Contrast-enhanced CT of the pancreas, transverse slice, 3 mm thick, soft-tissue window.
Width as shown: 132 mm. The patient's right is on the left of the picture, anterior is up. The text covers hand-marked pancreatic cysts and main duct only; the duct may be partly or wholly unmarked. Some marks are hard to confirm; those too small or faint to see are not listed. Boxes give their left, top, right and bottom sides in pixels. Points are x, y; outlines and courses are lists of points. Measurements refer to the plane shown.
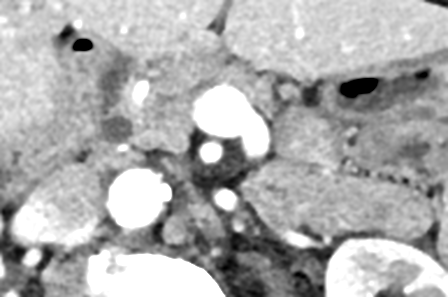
- Cysts: This slice does not pass through a cyst.
- Main duct: The main duct is cut in two separate segments on this slice, about 3 mm in diameter.
- Position: First duct segment at (166, 98). Course of the second duct segment: (194, 88) (203, 84).
- Impression: Main pancreatic duct up to about 3 mm in this view.